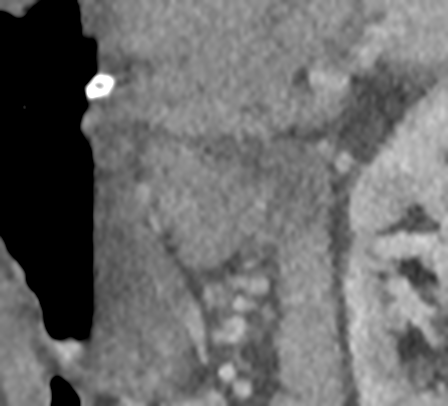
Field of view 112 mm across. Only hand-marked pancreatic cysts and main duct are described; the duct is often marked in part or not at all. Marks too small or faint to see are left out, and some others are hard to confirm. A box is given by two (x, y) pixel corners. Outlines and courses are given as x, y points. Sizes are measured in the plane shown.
CT of the pancreas, sagittal reformatted image, field limited to the pancreas and its surroundings, soft-tissue window.
Findings: No pancreatic cyst is seen on this plane. The main duct crosses this plane, about 3 mm wide. Main duct: (263, 109).
Conclusion: Main pancreatic duct up to about 3 mm in this view.